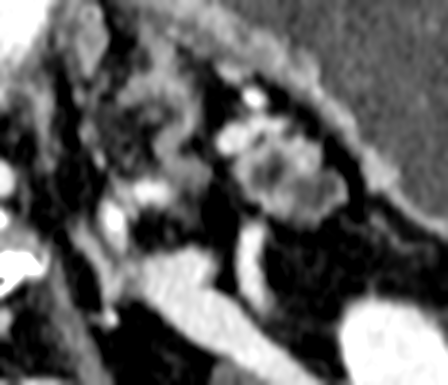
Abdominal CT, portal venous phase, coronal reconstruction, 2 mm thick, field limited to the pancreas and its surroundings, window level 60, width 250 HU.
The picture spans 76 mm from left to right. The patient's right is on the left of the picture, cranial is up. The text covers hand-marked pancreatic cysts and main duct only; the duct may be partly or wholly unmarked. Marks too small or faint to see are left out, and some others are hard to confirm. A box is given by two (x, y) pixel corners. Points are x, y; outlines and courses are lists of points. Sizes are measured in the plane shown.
A cyst is seen in the pancreas; it measures about 12 x 6 mm here. The main duct crosses this plane, about 5 mm in diameter. Position of the cyst: (290, 165)-(340, 220). Main duct at (268, 175).